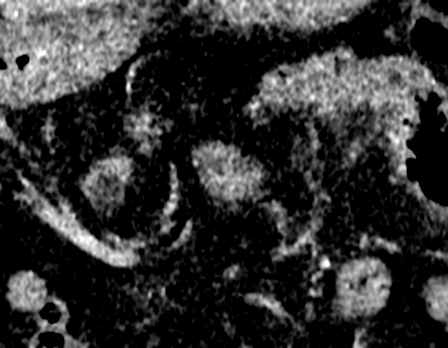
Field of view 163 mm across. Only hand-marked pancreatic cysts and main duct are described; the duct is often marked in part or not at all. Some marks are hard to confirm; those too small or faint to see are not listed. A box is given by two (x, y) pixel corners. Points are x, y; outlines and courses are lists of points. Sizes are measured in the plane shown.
CT of the pancreas, coronal reformat, field of view limited to the pancreatic region, window level 60, width 250 HU.
This plane shows a cyst in the pancreas, about 14 by 11 mm. It measures about 5 HU. Outline of the cyst: (101, 173) (115, 175) (123, 188) (123, 191) (114, 198) (120, 204) (113, 208) (101, 209) (97, 204) (97, 197) (93, 193) (93, 184).